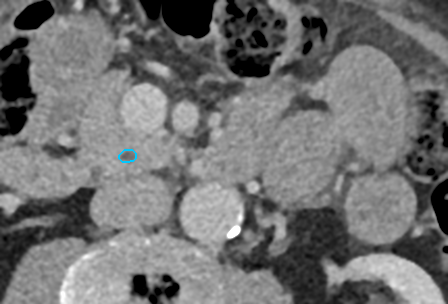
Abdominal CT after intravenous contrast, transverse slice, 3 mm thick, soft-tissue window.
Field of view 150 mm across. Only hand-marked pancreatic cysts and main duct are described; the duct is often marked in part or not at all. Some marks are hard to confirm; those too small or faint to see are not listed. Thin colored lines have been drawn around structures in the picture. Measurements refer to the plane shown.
The structure outlined in blue is the main pancreatic duct. This slice does not pass through a cyst. The main pancreatic duct is cut across, about 4 mm in diameter.